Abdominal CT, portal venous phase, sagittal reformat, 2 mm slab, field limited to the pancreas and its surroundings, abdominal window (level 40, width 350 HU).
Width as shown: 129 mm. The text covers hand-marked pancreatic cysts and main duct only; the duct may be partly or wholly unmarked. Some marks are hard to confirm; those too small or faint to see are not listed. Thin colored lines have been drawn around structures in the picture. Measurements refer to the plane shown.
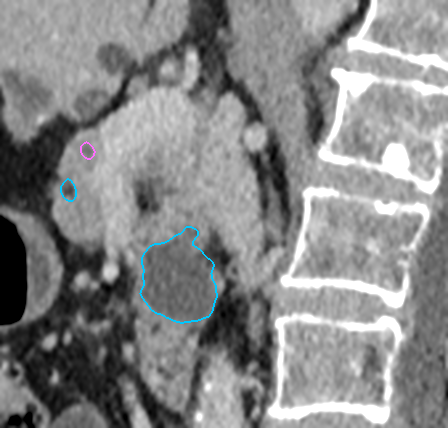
- Outlines: The structures outlined in blue are cystic lesions of the pancreas. The structure outlined in pink is the main pancreatic duct.
- Cysts: This plane shows two cystic lesions in the pancreas. They are listed from left to right on the picture. The first is about 6 by 4 mm. The second is about 2.7 x 2.1 cm.
- Measurements: The first lies about 8 mm from the main duct. The attenuation of the second is about 10 HU.
- Main duct: The main duct crosses this plane, about 3 mm in diameter.
- Impression: Two cystic lesions of the pancreas on this image. Main duct up to about 3 mm wide where seen.